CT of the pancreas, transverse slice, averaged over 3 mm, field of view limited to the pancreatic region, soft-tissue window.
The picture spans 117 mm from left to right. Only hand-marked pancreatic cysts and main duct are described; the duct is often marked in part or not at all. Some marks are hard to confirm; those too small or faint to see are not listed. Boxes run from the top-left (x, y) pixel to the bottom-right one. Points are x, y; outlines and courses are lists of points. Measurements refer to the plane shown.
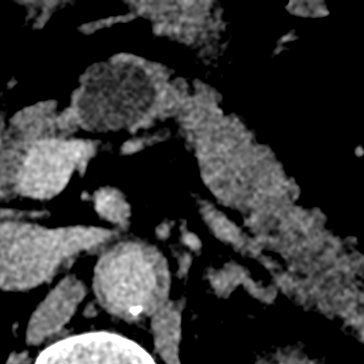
On this image: This slice shows a cyst in the pancreas, about 26 by 23 mm. Its attenuation is about 10 HU. Cyst: (77, 62) to (155, 132).
Conclusion: Pancreatic cyst.